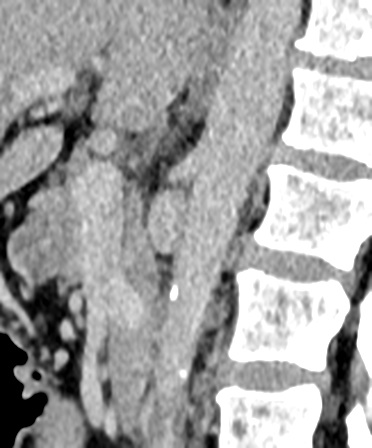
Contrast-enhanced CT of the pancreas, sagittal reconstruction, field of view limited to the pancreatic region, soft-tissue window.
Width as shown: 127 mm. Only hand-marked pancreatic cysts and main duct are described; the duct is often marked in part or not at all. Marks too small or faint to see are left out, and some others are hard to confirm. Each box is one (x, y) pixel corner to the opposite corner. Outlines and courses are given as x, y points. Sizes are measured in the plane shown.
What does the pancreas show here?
A cyst is seen in the pancreas; it measures about 5 mm here. It lies about 6 mm from the main duct. The main pancreatic duct is cut across, about 2 mm in diameter. Cyst at (53, 169) to (66, 182). Main duct at (67, 202).